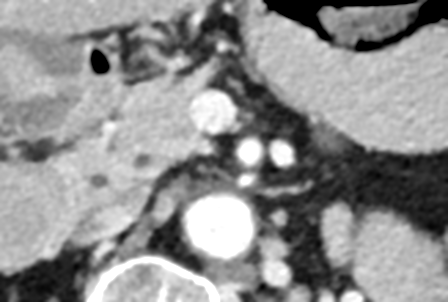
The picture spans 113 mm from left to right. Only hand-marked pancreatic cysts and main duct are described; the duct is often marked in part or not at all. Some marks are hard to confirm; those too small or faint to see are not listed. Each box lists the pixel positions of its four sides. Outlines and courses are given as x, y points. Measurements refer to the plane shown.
Portal venous CT of the pancreas, transverse slice, 3 mm thick, field of view limited to the pancreatic region, abdominal window (level 40, width 350 HU).
- Cysts: This slice does not pass through a cyst.
- Main duct: The main pancreatic duct is cut across, about 3 mm wide.
- Position: Main duct: (142, 159).
- Impression: Main pancreatic duct up to about 3 mm in this view.